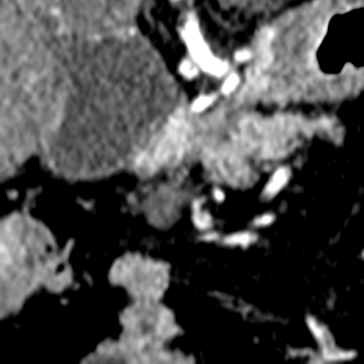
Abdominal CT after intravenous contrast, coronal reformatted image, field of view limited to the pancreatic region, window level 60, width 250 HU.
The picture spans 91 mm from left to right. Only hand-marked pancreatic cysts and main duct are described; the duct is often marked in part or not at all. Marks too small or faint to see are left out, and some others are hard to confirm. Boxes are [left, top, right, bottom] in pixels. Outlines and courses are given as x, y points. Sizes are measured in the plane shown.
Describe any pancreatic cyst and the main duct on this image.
A cystic lesion is seen in the pancreas; it measures about 11 by 8 mm here. Its attenuation is about 30 HU. Cyst at [143, 188, 179, 230].